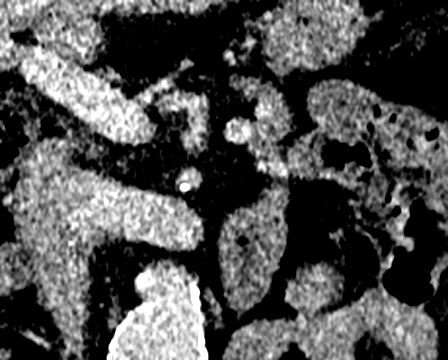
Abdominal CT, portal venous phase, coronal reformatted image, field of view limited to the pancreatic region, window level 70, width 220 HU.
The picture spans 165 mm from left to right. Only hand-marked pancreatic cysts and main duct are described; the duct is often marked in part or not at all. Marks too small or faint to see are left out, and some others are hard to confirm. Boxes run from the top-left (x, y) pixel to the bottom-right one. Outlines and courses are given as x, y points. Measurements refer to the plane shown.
Description: Pancreatic cyst, about 6 by 4 mm in this plane. Position of the cyst: (122, 150) to (136, 161).
IMPRESSION: Cyst in the pancreas.